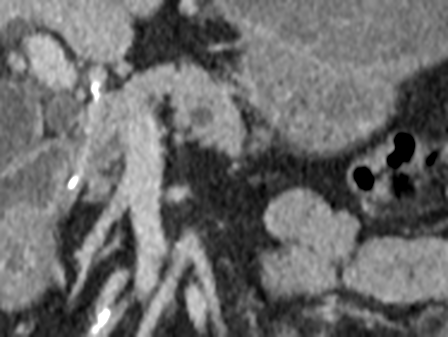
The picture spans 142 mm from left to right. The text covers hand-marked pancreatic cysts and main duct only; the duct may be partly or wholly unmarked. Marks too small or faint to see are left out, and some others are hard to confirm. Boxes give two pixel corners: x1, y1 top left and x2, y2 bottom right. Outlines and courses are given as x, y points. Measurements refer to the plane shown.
Portal venous phase CT of the upper abdomen, coronal reformat, 2 mm slab, window level 40, width 350 HU.
A cystic lesion is seen in the pancreas; it measures about 8 x 6 mm here. The main pancreatic duct is cut across, about 3 mm in diameter. Cyst: x1=189 y1=106 x2=212 y2=125. Main duct: (114, 142).